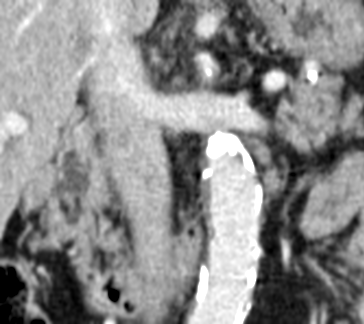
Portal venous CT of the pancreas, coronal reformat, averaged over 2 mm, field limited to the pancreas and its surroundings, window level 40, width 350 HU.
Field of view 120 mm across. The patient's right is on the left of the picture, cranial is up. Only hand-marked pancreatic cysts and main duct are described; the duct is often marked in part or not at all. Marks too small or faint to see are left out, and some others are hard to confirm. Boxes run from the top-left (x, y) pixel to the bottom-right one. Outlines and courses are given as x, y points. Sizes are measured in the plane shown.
There is a pancreatic cyst, measuring about 11 x 8 mm on this plane. Its attenuation is about 10 HU; the surrounding tissue measures about 70 HU. The main pancreatic duct is cut across, about 2 mm in caliber. Outline of the cyst: 73,166 83,167 86,178 84,190 77,195 71,196 63,190 61,181 66,176 69,169. Position of the main duct: (322, 106).